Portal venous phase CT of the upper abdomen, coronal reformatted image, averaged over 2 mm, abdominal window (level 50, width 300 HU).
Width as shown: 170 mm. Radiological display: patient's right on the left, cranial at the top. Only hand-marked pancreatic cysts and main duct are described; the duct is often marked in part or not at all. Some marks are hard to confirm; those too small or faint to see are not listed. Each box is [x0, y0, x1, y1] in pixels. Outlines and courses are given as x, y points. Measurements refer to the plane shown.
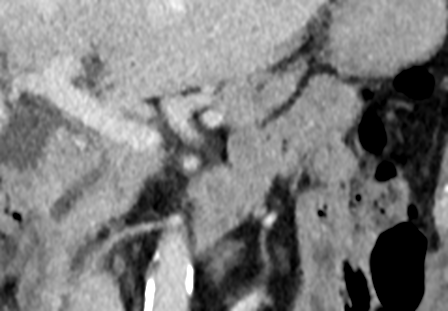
This plane does not pass through a cyst. The main duct crosses this plane, about 4 mm wide. Position of the main duct: (257, 98).